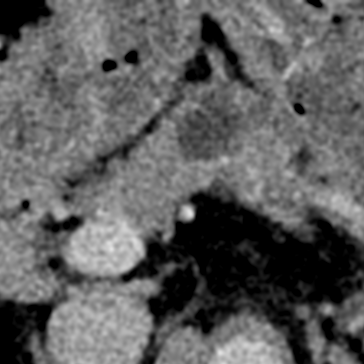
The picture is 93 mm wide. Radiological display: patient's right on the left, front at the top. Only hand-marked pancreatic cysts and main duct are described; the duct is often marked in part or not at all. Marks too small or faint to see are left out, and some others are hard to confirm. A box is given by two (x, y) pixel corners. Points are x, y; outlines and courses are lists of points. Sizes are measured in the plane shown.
Contrast-enhanced CT of the pancreas, axial slice, 3 mm thick, field limited to the pancreas and its surroundings, soft-tissue window.
- Cysts: This slice shows a cyst in the pancreas, about 1.9 x 1.5 cm.
- Position: Outline of the cyst: (209, 93) (218, 98) (226, 97) (233, 103) (242, 118) (239, 133) (232, 142) (230, 149) (226, 152) (206, 160) (188, 158) (180, 152) (175, 137) (177, 122) (197, 107) (198, 101) (202, 96).
- Impression: Cyst in the pancreas.